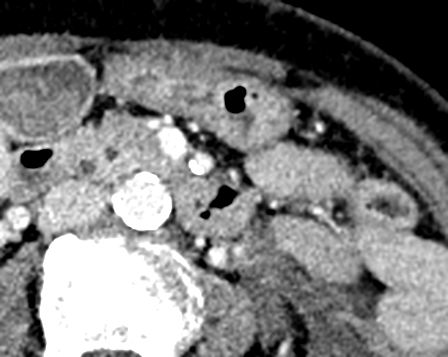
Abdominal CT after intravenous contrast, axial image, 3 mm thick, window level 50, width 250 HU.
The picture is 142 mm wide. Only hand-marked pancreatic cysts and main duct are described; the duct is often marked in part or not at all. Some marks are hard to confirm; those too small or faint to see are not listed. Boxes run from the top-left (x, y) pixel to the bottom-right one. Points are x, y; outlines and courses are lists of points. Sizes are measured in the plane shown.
On this image: This slice does not pass through a cyst. The main duct crosses this plane, about 4 mm in caliber. Main duct at (111, 154).
Impression: Main pancreatic duct up to about 4 mm in this view.